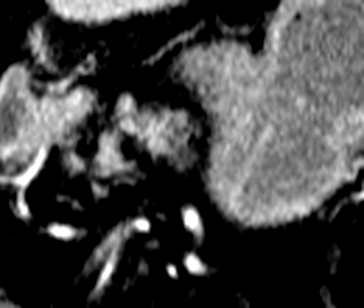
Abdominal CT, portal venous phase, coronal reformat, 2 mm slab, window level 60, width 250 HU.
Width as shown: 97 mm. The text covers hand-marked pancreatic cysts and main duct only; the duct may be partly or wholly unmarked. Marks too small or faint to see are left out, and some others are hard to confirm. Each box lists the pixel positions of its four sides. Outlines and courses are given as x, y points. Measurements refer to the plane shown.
There is a pancreatic cystic lesion, measuring about 13 x 8 mm on this plane. Its attenuation is about 30 HU. Outline of the cyst: (172, 122) (185, 125) (189, 132) (186, 145) (194, 156) (189, 166) (185, 168) (179, 168) (169, 163) (164, 156) (168, 148) (164, 136).